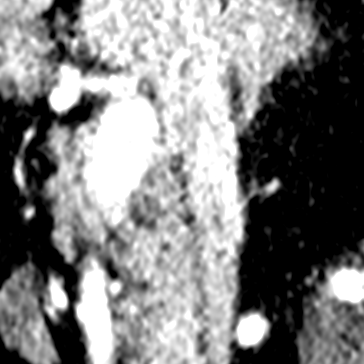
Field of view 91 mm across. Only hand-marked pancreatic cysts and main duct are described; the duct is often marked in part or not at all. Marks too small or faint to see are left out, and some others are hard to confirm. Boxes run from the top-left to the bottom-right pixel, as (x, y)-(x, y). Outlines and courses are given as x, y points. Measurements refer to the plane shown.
Portal venous CT of the pancreas, sagittal reconstruction, 2 mm slab, abdominal window (level 50, width 250 HU).
{"cysts": "There are two pancreatic cystic lesions in view. From left to right on the picture: The first is about 4 mm. The second measures about 9 x 7 mm.", "position": "First cyst: (131, 291). Second cyst: (130, 199)-(164, 232).", "impression": "Two cystic lesions of the pancreas on this image."}